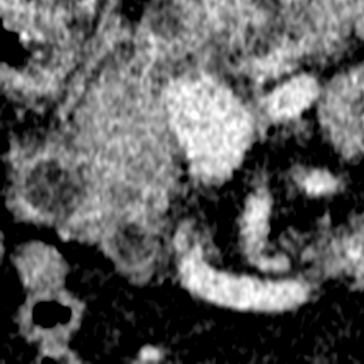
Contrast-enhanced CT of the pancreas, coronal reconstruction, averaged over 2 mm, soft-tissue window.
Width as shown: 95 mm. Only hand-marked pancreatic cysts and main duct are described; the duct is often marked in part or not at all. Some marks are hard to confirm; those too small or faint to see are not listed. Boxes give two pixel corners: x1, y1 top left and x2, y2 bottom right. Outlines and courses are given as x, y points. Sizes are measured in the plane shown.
This plane shows four cysts in the pancreas. They are listed from left to right on the picture. The first measures about 18 x 15 mm. The second measures about 11 x 8 mm. The third measures about 10 by 9 mm. The third is cut off by the edge of the picture. The fourth is about 8 by 4 mm. The picture's edge cuts through the fourth. The first measures about 0 HU, against about 65 HU in the tissue around it. The edge of the first cyst runs through 49,158 54,159 62,168 70,172 81,167 87,182 84,201 78,204 70,215 62,221 43,208 32,204 22,188 25,171. Outline of the second cyst: 123,223 134,224 148,247 148,252 145,255 135,258 131,263 126,263 117,249 117,228. Outline of the third cyst: 166,0 174,0 174,3 182,11 181,19 184,28 177,35 170,32 157,33 151,28 151,20 155,13 171,3. Outline of the fourth cyst: 253,0 280,0 282,7 279,12 271,13.